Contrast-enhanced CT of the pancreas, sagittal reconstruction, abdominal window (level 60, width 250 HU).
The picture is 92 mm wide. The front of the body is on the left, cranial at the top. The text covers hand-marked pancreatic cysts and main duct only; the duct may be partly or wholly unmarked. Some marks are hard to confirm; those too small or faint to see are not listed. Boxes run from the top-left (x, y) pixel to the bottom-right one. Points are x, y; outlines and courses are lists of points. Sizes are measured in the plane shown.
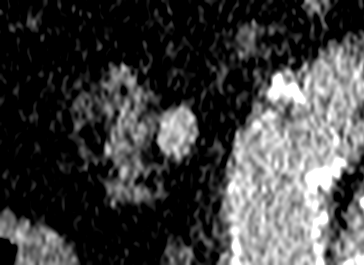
{"cysts": "Pancreatic cyst, about 13 x 6 mm in this plane.", "position": "Position of the cyst: (74, 94) to (123, 123).", "impression": "Cyst in the pancreas."}